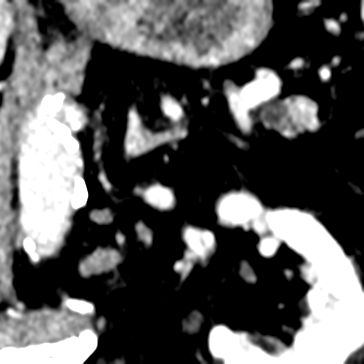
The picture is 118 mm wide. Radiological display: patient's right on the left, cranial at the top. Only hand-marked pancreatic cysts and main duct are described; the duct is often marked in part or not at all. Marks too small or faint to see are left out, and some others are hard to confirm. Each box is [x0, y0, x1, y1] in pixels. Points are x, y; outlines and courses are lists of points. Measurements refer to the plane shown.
Contrast-enhanced CT of the pancreas, coronal reformatted image, field limited to the pancreas and its surroundings, abdominal window (level 60, width 250 HU).
A cyst is seen in the pancreas; it measures about 10 x 9 mm here. Its attenuation is about 20 HU. Cyst: [259, 99, 286, 124].